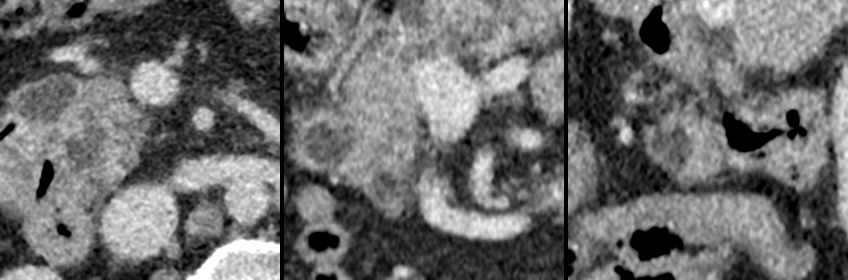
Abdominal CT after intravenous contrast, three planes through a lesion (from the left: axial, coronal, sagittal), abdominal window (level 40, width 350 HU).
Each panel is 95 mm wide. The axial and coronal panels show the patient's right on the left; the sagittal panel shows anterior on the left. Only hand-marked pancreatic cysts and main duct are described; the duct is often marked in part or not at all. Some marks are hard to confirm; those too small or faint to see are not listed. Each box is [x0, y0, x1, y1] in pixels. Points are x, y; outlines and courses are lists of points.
All three panels show a cystic lesion in the pancreas. Dimensions on these planes: 20 (transverse) x 17 (AP) x 16 (craniocaudal) mm. Its volume is about 2.2 mL. The panels also cut three other cystic lesions. The attenuation of the central lesion is about 5 HU. The edge of the cyst on the axial panel runs through 58,75 63,75 72,81 75,88 74,100 55,121 44,123 40,121 29,121 22,116 18,111 20,95 40,85 47,79. The edge of the cyst on the coronal panel runs through 320,121 324,121 330,128 335,130 340,130 345,125 348,125 354,139 350,154 345,156 334,168 330,168 326,164 309,157 301,143 301,135 303,130 310,128. Outline of the cyst on the sagittal panel: 676,124 678,124 688,136 691,149 691,152 686,158 685,164 679,168 674,168 661,156 654,153 649,147 649,143 654,135 654,125 657,125 663,131 668,131.